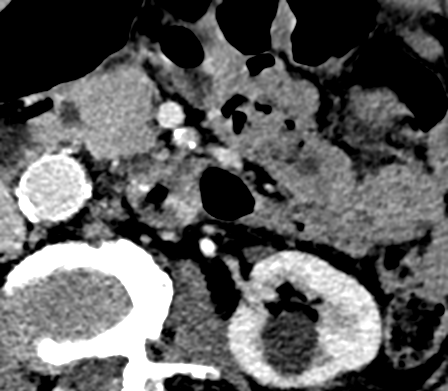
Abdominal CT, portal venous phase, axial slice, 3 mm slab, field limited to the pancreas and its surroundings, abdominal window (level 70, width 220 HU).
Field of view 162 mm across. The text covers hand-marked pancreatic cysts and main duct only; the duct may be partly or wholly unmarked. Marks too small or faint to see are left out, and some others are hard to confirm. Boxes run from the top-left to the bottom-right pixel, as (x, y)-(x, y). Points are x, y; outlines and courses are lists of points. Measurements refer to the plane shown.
Pancreatic cystic lesion, about 10 by 7 mm in this plane. It measures about 15 HU. The edge of the cyst runs through (65, 101) (74, 104) (79, 112) (79, 120) (73, 125) (65, 125) (60, 117) (61, 106).